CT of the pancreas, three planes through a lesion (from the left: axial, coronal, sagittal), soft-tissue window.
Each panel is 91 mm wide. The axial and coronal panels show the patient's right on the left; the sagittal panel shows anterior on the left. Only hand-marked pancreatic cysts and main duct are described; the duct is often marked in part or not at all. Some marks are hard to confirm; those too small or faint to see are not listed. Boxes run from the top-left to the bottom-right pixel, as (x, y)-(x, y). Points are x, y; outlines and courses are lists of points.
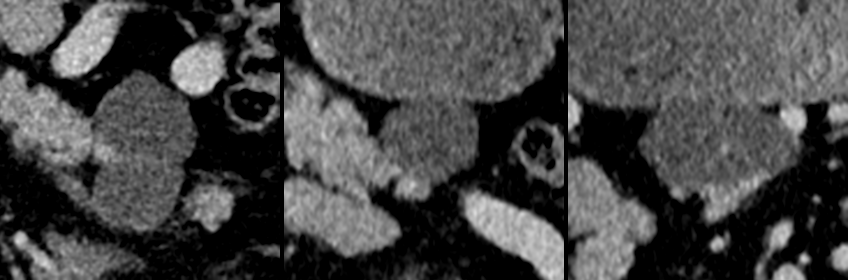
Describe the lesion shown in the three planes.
Pancreatic cystic lesion, seen in three planes. On these planes it measures about 34 mm transverse, 53 mm anteroposterior and 31 mm craniocaudal. Volume: about 24 mL. Its attenuation is about 5 HU. Cyst on the axial panel: (91, 72)-(196, 228). Cyst on the coronal panel at (382, 96)-(478, 181). Position of the cyst on the sagittal panel: (640, 97)-(801, 191).